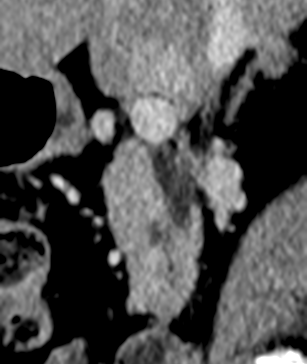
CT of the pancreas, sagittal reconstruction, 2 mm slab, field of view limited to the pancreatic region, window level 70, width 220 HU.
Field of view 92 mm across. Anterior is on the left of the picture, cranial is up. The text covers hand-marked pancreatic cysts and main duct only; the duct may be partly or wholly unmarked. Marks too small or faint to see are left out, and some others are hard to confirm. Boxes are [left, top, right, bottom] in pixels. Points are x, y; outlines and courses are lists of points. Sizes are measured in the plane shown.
Findings: A cystic lesion is seen in the pancreas; it measures about 7 by 3 mm here. The main duct crosses this plane, about 3 mm in caliber. Position of the cyst: [149, 223, 159, 244]. Position of the main duct: (172, 271).
Conclusion: Pancreatic cystic lesion. Main pancreatic duct up to about 3 mm in this view.